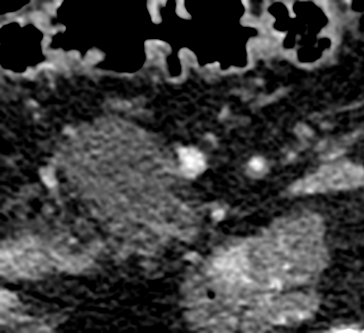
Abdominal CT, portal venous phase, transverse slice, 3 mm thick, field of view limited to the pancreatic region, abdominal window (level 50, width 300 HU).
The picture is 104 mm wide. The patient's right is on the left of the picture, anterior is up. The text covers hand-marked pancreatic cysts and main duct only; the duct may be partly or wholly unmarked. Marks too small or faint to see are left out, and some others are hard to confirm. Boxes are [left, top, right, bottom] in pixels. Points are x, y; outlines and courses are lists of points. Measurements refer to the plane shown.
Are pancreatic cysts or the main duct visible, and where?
A cyst is seen in the pancreas; it measures about 36 x 27 mm here. Its attenuation is about 10 HU. Position of the cyst: [62, 117, 176, 228].